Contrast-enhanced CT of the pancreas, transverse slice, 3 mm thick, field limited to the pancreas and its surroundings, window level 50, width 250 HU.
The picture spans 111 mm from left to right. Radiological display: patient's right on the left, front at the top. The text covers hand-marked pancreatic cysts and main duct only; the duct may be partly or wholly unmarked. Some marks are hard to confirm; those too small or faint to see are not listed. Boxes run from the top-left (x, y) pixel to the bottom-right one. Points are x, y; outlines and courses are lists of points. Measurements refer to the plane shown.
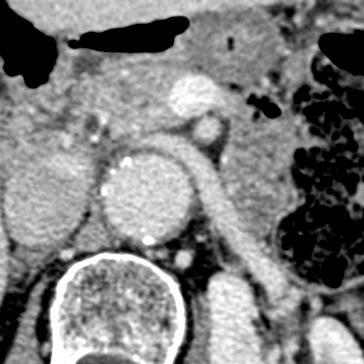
There is a pancreatic cyst, measuring about 7 by 4 mm on this slice. Cyst: (118, 81) to (132, 102).